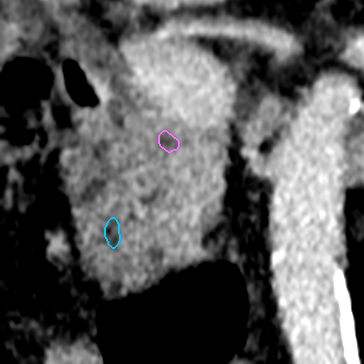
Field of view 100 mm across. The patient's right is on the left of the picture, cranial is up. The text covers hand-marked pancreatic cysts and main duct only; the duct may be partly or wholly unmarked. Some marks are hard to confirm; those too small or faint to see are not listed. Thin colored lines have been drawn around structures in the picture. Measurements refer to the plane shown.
Abdominal CT after intravenous contrast, coronal reformat, field limited to the pancreas and its surroundings, window level 50, width 250 HU.
The structure outlined in blue is a cystic lesion of the pancreas. The structure outlined in pink is the main pancreatic duct. This plane shows a cystic lesion in the pancreas, about 8 by 4 mm. The main duct crosses this plane, about 4 mm wide.